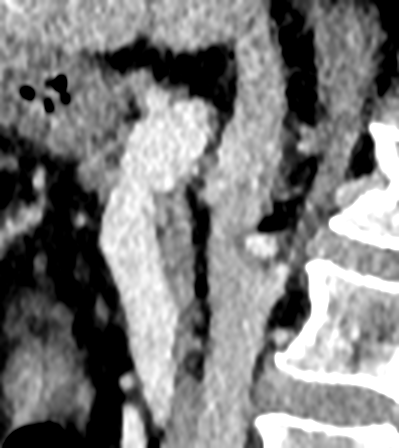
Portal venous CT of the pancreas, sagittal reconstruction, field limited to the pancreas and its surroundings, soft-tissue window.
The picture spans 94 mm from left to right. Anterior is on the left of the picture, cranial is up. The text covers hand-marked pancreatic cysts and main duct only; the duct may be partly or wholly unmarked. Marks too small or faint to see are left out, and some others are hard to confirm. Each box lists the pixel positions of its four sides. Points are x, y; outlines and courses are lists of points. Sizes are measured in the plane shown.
The main pancreatic duct is cut across, about 3 mm in caliber. Main duct: (112, 155).